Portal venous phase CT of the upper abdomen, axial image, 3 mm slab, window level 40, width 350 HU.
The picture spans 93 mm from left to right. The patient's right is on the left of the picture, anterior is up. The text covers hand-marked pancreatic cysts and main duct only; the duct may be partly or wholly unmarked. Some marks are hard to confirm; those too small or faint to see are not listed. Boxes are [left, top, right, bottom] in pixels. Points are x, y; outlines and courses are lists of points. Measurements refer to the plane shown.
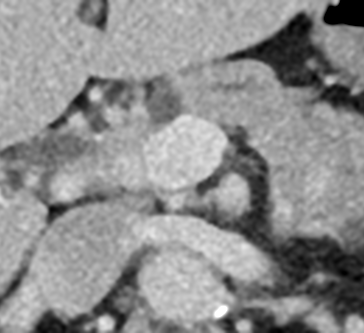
There are two pancreatic cystic lesions in view. From left to right on the picture: The first measures about 11 x 9 mm. The second measures about 8 x 6 mm. The picture's edge cuts through the second. The main pancreatic duct runs in this plane for about 11 mm, about 2 mm in caliber. Outline of the first cyst: 161,83 167,84 175,93 181,105 181,110 175,118 166,124 155,125 147,110 147,103. The edge of the second cyst runs through 348,220 355,220 363,226 363,244 354,250 346,246 340,233. The main duct runs through 217,87 248,81.